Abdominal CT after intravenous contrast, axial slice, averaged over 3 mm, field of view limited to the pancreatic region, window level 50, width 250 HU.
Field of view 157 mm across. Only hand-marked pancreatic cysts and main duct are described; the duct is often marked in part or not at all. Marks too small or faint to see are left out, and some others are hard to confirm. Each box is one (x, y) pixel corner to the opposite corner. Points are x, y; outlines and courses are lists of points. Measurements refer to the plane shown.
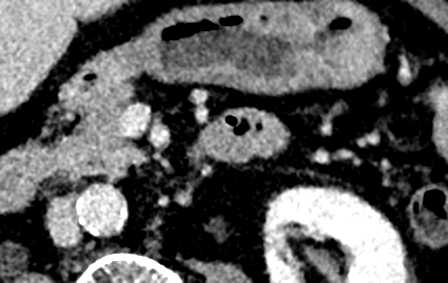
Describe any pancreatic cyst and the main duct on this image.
This slice does not pass through a cyst. The main pancreatic duct meets this plane in two places, about 3 mm in caliber. Position of the first duct segment: (92, 162). Position of the second duct segment: (100, 162).